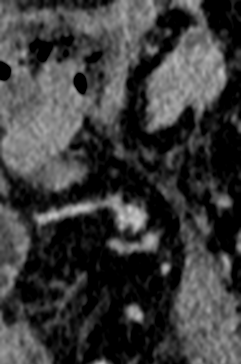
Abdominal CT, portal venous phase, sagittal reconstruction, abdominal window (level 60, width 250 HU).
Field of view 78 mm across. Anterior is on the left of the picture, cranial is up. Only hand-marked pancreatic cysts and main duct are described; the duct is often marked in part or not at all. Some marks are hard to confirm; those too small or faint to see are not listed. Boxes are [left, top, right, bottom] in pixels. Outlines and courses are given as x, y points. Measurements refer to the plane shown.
On this image: A cyst is seen in the pancreas; it measures about 8 by 4 mm here. Cyst at [183, 37, 205, 49].
Conclusion: Pancreatic cyst.